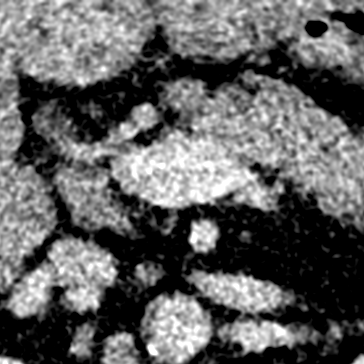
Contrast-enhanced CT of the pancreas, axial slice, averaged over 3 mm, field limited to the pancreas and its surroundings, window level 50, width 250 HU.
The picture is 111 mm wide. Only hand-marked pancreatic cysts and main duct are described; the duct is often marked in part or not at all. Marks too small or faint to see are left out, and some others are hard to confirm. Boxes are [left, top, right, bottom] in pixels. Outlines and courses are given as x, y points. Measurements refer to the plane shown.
A cyst is seen in the pancreas; it measures about 7 by 5 mm here. Position of the cyst: [233, 81, 254, 96].